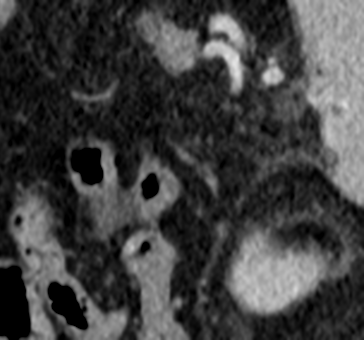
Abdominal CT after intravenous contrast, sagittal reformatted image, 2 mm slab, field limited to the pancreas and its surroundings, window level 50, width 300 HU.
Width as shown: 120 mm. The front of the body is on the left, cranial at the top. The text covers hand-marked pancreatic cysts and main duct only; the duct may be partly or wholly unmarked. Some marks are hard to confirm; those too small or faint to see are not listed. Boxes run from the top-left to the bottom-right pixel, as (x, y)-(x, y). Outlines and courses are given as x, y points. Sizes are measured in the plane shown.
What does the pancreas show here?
A cystic lesion is seen in the pancreas; it measures about 8 by 4 mm here. Cyst: (277, 108)-(300, 118).